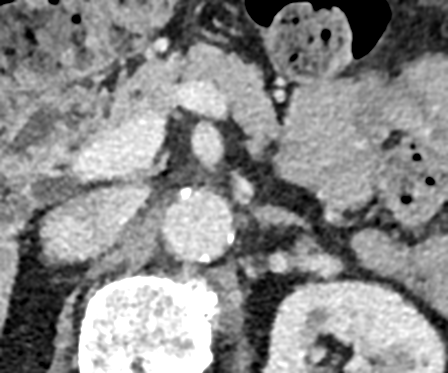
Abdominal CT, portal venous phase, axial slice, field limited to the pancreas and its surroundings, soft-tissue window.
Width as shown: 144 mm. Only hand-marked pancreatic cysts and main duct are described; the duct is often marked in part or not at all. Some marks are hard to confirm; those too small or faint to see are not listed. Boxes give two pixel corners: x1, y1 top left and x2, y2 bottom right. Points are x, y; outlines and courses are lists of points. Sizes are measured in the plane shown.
On this image: The main pancreatic duct is cut across, about 3 mm in diameter. Position of the main duct: (137, 93).
Summary: Main duct up to about 3 mm wide where seen.